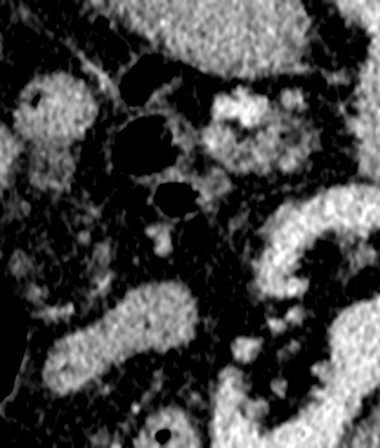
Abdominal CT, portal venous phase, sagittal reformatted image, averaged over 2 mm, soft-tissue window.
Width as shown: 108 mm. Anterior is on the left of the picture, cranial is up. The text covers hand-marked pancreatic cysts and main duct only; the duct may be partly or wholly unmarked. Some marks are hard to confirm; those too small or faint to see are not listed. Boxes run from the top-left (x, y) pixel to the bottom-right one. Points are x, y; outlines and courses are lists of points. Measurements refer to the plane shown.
Description: A cystic lesion is seen in the pancreas; it measures about 10 x 6 mm here. Its attenuation is about -15 HU; the surrounding tissue measures about 40 HU. Position of the cyst: (277, 120) to (301, 155).
IMPRESSION: Pancreatic cystic lesion, up to 10 mm.